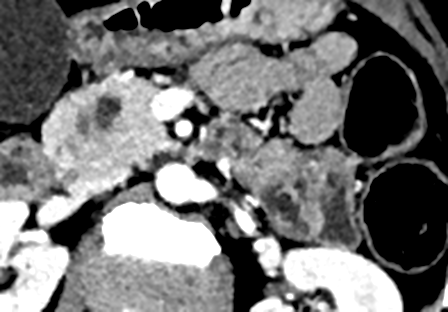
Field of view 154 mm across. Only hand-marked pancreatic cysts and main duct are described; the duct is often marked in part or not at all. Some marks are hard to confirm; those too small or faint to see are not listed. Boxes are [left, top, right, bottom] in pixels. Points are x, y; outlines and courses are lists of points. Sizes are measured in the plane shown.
CT of the pancreas, axial slice, window level 70, width 220 HU.
FINDINGS: A cystic lesion is seen in the pancreas; it measures about 12 by 8 mm here. Cyst: [96, 95, 120, 129].
Impression: Cystic lesion in the pancreas.